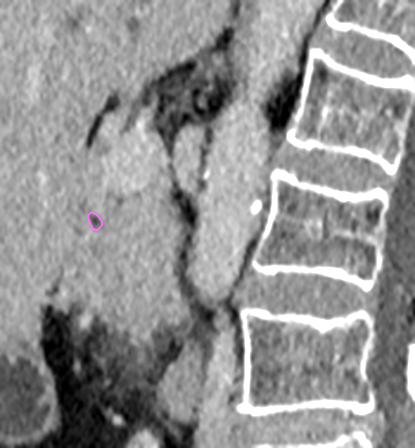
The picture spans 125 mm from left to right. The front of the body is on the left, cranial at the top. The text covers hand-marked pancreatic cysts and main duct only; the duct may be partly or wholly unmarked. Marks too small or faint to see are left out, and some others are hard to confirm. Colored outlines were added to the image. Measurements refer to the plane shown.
Abdominal CT, portal venous phase, sagittal reconstruction, averaged over 2 mm, abdominal window (level 50, width 300 HU).
On this image: The structure outlined in pink is the main pancreatic duct. This plane does not pass through a cyst. The main duct crosses this plane, about 3 mm in diameter.
Impression: Main pancreatic duct up to about 3 mm in this view.